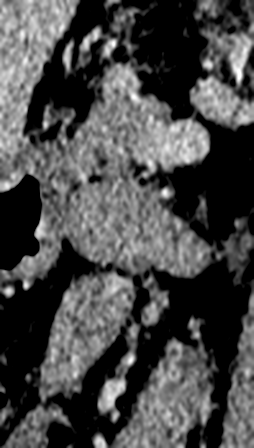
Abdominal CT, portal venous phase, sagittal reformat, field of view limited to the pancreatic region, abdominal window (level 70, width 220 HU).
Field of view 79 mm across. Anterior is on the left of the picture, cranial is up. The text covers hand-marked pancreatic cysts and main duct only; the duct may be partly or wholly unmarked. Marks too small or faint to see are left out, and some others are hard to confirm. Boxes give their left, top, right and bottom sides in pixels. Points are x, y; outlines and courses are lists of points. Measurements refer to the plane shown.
On this image: Pancreatic cyst, about 7 by 3 mm in this plane. Cyst at left=96, top=149, right=107, bottom=170.
Conclusion: Pancreatic cyst, up to 7 mm.